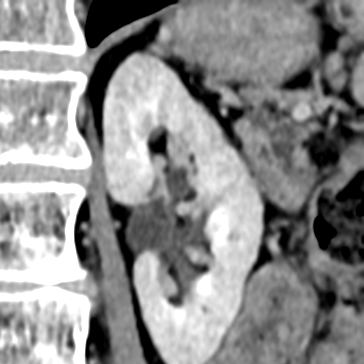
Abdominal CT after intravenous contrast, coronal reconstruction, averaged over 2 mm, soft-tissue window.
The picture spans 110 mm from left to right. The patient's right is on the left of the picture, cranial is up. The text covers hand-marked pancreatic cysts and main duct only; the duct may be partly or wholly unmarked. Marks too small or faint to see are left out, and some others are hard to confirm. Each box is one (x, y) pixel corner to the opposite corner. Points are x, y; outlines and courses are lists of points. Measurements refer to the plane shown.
This plane shows a cystic lesion in the pancreas, about 17 by 9 mm. Its attenuation is about 5 HU. The edge of the cyst runs through 281,136 292,145 293,166 295,169 303,169 305,171 306,176 304,181 298,177 291,179 283,171 281,163 277,159 272,157 270,160 267,160 260,153 261,148 267,149.